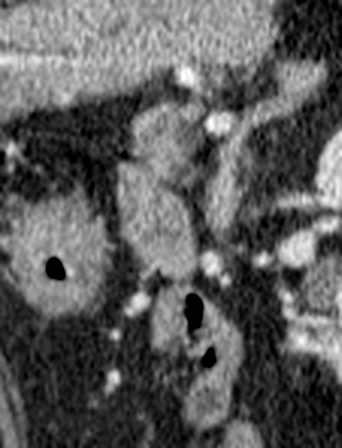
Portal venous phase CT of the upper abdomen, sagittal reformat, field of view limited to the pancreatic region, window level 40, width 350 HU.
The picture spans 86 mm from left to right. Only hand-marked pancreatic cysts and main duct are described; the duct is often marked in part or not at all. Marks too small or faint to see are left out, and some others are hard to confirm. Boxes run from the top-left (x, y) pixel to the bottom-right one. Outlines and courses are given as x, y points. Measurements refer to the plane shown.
FINDINGS: This plane does not pass through a cyst. The main duct crosses this plane, about 3 mm in caliber. Position of the main duct: (159, 131).
Conclusion: Main pancreatic duct up to about 3 mm in this view.